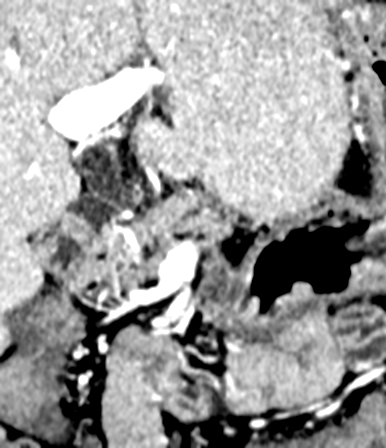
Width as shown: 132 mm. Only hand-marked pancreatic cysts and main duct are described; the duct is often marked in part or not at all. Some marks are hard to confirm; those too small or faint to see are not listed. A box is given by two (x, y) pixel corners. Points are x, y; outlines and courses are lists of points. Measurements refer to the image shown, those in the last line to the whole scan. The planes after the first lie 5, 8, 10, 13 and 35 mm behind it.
Abdominal CT, portal venous phase, series of 6 coronal images, anterior to posterior, soft-tissue window.
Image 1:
This plane shows a cyst in the pancreas, about 4 mm. An 8 mm stretch of the main pancreatic duct lies in the plane, about 2 mm in caliber. Cyst: (101, 256). The main duct runs through (186, 215) (199, 209).
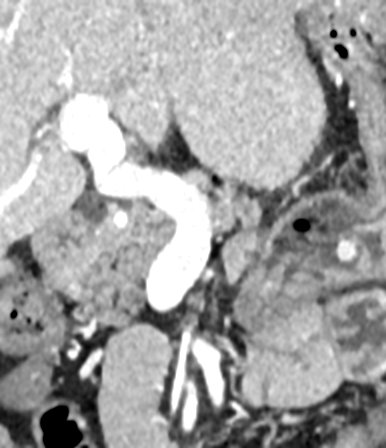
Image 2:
Pancreatic cyst, about 4 mm in this plane. The main pancreatic duct meets this plane in two places, about 3 mm in diameter. Position of the cyst: (114, 263). Position of the first duct segment: (154, 225). Position of the second duct segment: (213, 197).
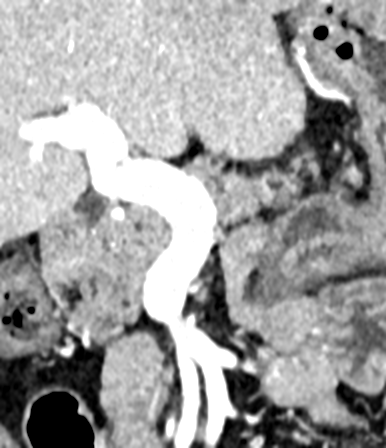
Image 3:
A cyst is seen in the pancreas; it measures about 3 mm here. The main pancreatic duct meets this plane in three places, 2 to 4 mm in caliber. Position of the cyst: (149, 262). First duct segment at (126, 204). Position of the second duct segment: (138, 227). Position of the third duct segment: (220, 189).
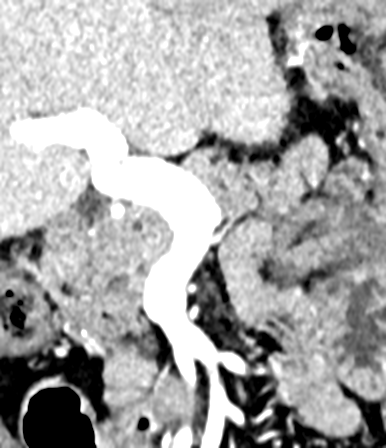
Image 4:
This plane shows a cyst in the pancreas, about 4 mm. The main pancreatic duct meets this plane in two places, 2 to 4 mm in caliber. Cyst: (140, 269). Position of the first duct segment: (137, 227). Position of the second duct segment: (222, 185).
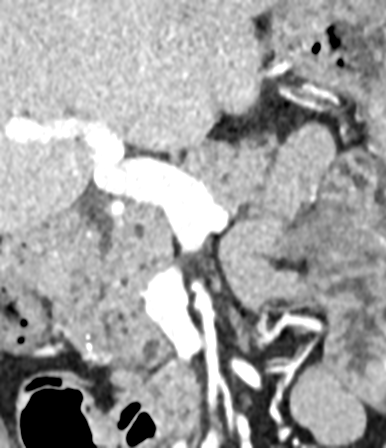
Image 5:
This plane shows two cysts in the pancreas. From left to right on the picture: The first is about 4 mm. The second is about 3 mm. The main duct is cut in three separate segments on this plane, 2 to 4 mm in diameter. First cyst: (143, 265). Second cyst at (154, 261). Position of the first duct segment: (124, 281). Second duct segment at (139, 231). Position of the third duct segment: (225, 176).
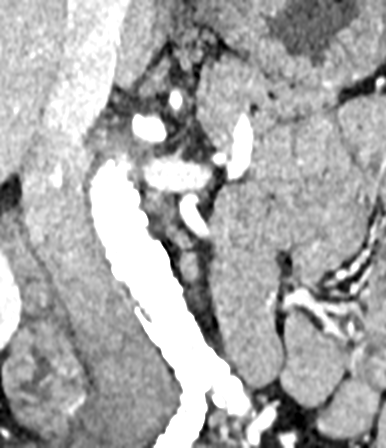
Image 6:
This plane shows a cyst in the pancreas, about 4 mm. Cyst: (271, 95).
IMPRESSION: Largest pancreatic cyst up to 7 mm. Main pancreatic duct up to about 5 mm.